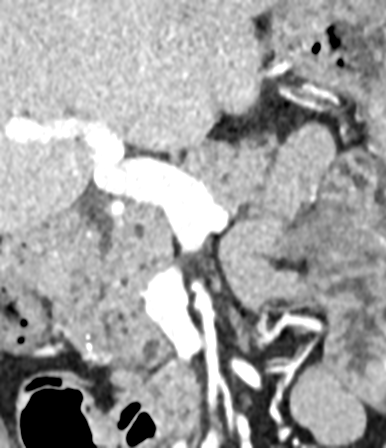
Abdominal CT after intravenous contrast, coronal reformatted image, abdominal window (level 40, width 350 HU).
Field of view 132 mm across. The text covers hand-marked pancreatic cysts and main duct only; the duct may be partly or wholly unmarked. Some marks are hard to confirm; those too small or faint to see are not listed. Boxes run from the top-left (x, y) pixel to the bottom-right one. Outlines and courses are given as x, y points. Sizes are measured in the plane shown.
There are two pancreatic cysts in view. They are listed from left to right on the picture. The first is about 4 mm. The second measures about 3 mm. The first lies about 4 mm from the main duct. The distance from the second to the main pancreatic duct is about 8 mm. The main duct is cut in three separate segments on this plane, 2 to 4 mm in diameter. First cyst at (143, 265). Second cyst at (154, 261). First duct segment at (124, 281). Second duct segment: (139, 231). Third duct segment: (225, 176).